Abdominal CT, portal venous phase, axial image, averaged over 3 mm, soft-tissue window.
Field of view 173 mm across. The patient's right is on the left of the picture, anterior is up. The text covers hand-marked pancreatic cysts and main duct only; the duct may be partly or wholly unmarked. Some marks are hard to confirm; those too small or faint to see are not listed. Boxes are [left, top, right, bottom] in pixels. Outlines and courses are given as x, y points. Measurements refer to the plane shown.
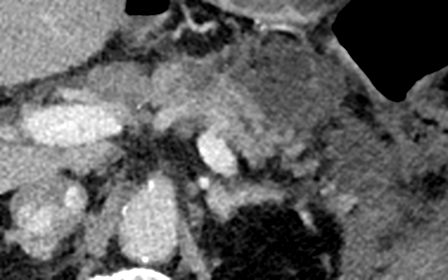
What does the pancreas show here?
Pancreatic cystic lesion, about 14 x 12 mm in this plane. Its attenuation is about 30 HU; the surrounding tissue measures about 60 HU. The main pancreatic duct is cut across, about 4 mm in diameter. Cyst: [176, 61, 212, 90]. Main duct: (247, 123).